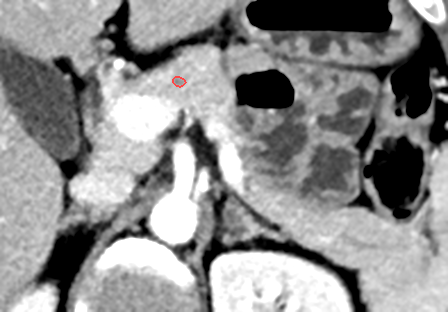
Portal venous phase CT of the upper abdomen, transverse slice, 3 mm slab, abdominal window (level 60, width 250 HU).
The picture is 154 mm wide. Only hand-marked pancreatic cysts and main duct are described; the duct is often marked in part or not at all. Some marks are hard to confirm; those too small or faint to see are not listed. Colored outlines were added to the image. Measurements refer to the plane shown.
{"outlines": "The structure outlined in red is the main pancreatic duct.", "cysts": "This slice does not pass through a cyst.", "main duct": "The main duct crosses this plane, about 2 mm in diameter.", "impression": "Main pancreatic duct up to about 2 mm in this view."}